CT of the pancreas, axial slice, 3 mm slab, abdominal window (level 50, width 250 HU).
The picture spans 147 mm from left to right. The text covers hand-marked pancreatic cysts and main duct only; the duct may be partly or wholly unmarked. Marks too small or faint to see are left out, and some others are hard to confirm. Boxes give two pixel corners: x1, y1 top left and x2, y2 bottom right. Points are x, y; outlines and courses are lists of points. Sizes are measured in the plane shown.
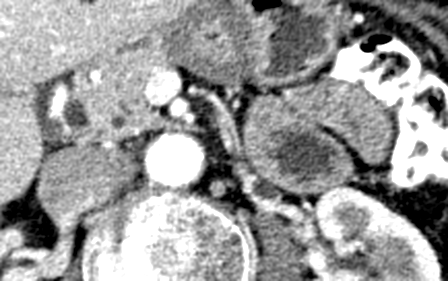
On this image: The main duct crosses this plane, about 4 mm wide. Main duct at (117, 122).
Summary: Main pancreatic duct up to about 4 mm in this view.